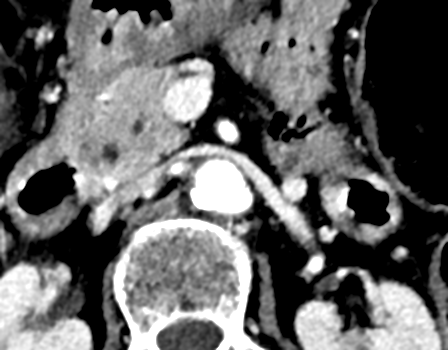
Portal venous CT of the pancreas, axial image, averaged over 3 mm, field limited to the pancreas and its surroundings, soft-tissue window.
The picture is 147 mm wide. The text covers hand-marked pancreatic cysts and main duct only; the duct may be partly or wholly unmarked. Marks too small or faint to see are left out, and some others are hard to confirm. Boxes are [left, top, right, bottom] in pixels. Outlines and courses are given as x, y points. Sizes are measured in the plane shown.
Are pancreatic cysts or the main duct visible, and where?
This slice does not pass through a cyst. The main pancreatic duct is cut across, about 3 mm in caliber. Position of the main duct: (137, 127).